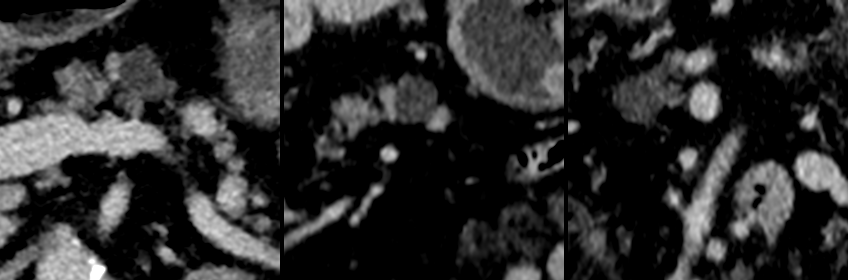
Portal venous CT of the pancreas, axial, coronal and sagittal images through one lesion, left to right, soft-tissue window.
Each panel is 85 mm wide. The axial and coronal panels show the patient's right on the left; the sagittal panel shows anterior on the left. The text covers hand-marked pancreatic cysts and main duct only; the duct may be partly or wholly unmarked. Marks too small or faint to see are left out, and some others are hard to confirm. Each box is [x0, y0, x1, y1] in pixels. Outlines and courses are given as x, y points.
Pancreatic cyst, seen in three planes. On these planes it measures about 12 mm transverse, 13 mm anteroposterior and 15 mm craniocaudal. Its volume is about 1.1 mL. The panels also cut one other cyst. The attenuation of the central lesion is about 0 HU. The edge of the cyst on the axial panel runs through 137,48 149,49 156,58 157,78 150,86 129,86 121,79 121,64 124,58. Outline of the cyst on the coronal panel: 417,73 421,73 430,82 434,91 431,107 424,120 405,117 398,114 396,111 396,92 398,88. Outline of the cyst on the sagittal panel: 631,74 637,74 655,97 655,104 652,109 654,116 648,120 642,121 625,117 621,113 614,97 614,90 619,83.